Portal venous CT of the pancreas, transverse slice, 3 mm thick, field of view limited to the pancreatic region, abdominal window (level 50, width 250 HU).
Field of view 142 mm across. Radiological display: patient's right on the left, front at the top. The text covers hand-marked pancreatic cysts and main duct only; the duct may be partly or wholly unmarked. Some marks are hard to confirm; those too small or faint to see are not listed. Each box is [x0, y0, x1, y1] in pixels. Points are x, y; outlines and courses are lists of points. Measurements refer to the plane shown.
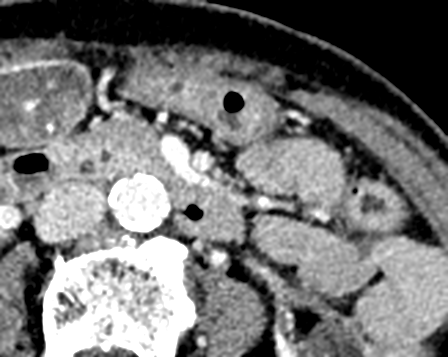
- Cysts: This slice does not pass through a cyst.
- Main duct: The main duct crosses this plane, about 4 mm in diameter.
- Position: Position of the main duct: (105, 155).
- Impression: Main pancreatic duct up to about 4 mm in this view.